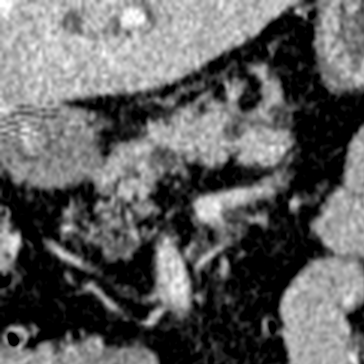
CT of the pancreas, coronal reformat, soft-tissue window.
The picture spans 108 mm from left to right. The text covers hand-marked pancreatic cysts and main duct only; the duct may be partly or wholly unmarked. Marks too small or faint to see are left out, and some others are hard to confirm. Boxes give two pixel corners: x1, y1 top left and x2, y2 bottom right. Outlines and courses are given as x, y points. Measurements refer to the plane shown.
This plane shows three cysts in the pancreas. From left to right on the picture: The first measures about 6 x 4 mm. The second measures about 8 by 6 mm. The third measures about 7 x 6 mm. First cyst: x1=151 y1=147 x2=172 y2=159. The edge of the second cyst runs through 235,114 240,118 242,131 233,141 223,133 223,125. Third cyst at x1=268 y1=102 x2=287 y2=125.